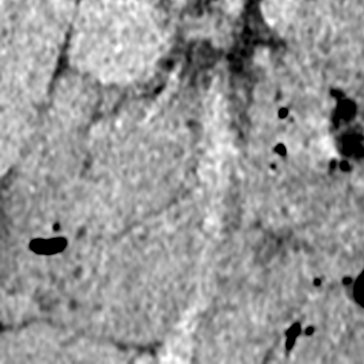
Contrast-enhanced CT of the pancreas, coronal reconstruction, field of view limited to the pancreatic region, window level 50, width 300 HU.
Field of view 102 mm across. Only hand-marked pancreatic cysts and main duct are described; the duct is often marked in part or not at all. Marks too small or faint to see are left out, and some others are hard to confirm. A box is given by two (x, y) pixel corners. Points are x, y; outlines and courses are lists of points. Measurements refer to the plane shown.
FINDINGS: Pancreatic cystic lesion, about 6 x 3 mm in this plane. Cyst: (80, 157)-(91, 175).
IMPRESSION: 6 mm cystic lesion in the pancreas.